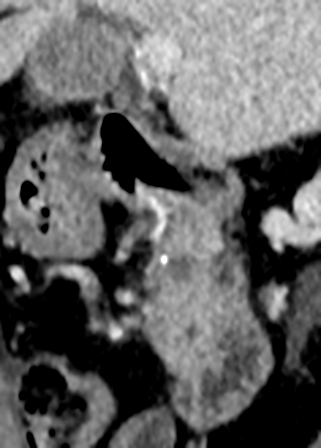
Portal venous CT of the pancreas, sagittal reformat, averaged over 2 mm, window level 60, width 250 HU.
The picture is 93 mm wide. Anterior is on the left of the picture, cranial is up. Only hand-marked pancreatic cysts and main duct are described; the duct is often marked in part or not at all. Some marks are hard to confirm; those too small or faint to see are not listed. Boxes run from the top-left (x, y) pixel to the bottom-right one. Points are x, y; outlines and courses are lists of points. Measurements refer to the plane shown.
Description: This plane shows a cyst in the pancreas, about 12 by 8 mm. It measures about 40 HU. The edge of the cyst runs through 175,248 186,249 195,256 190,281 183,287 178,287 174,284 168,271 168,262.
Summary: Pancreatic cyst.